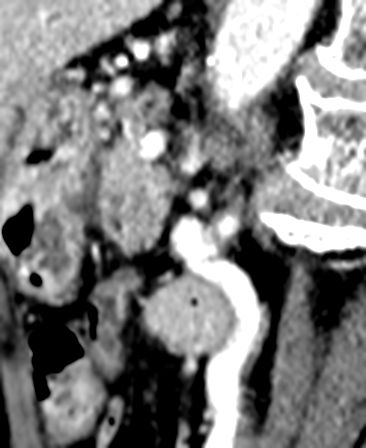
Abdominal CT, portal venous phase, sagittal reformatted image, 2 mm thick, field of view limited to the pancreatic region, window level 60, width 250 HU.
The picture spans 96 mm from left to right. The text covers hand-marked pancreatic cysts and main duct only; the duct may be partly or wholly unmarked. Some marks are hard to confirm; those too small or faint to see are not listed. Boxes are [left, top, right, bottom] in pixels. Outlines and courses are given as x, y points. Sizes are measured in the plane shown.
- Cysts: This plane does not pass through a cyst.
- Main duct: The main duct is cut in two separate segments on this plane, about 3 mm in caliber.
- Position: Position of the first duct segment: (117, 200). Second duct segment at (116, 223).
- Impression: Main pancreatic duct up to about 3 mm in this view.